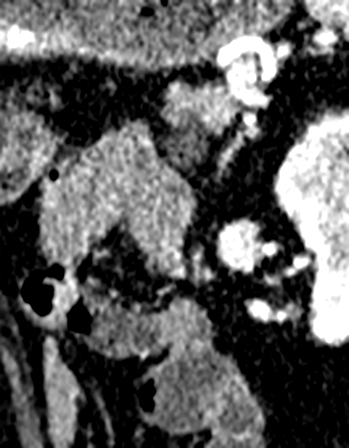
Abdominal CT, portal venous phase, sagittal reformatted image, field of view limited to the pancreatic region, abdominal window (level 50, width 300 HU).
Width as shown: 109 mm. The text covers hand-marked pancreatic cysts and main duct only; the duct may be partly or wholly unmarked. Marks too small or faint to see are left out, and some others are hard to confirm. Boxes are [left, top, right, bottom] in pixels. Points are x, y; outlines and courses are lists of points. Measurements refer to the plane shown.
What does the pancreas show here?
This plane shows a cystic lesion in the pancreas, about 1.8 x 1.5 cm. It measures about 10 HU. Outline of the cyst: 192,119 196,119 200,122 201,129 208,139 209,144 206,149 203,164 194,174 191,175 175,158 167,154 162,140 171,131 183,128.